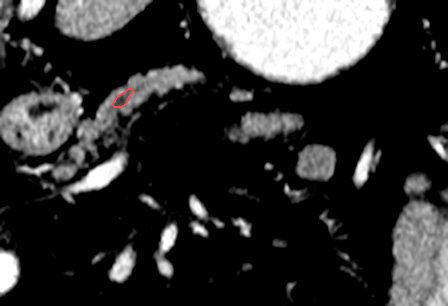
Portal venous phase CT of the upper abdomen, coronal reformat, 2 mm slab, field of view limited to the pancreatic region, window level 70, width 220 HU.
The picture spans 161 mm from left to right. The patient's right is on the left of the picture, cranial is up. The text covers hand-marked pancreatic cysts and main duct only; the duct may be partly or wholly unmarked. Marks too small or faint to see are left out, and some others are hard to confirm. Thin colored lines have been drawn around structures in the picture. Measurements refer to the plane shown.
- Outlines: The structure outlined in red is the main pancreatic duct.
- Cysts: This plane does not pass through a cyst.
- Main duct: A 9 mm stretch of the main pancreatic duct lies in the plane, about 3 mm in diameter.
- Impression: Main duct up to about 3 mm wide where seen.